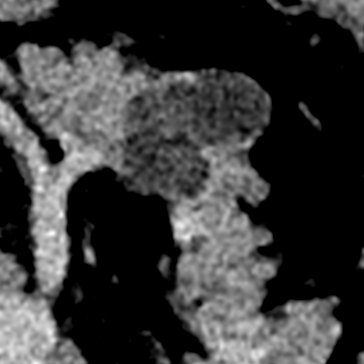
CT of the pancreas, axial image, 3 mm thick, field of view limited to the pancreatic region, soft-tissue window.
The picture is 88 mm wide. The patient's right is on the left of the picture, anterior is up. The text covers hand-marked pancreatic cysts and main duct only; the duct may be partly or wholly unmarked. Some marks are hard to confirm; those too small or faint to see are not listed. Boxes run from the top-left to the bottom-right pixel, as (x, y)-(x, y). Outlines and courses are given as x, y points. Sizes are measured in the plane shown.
Findings: This slice shows a cystic lesion in the pancreas, about 41 x 28 mm. Its attenuation is about 15 HU. The edge of the cyst runs through (207, 70) (245, 76) (263, 90) (268, 110) (262, 127) (243, 142) (219, 143) (207, 148) (204, 155) (209, 163) (208, 177) (204, 187) (194, 195) (177, 199) (146, 195) (132, 190) (125, 184) (126, 170) (117, 148) (125, 134) (124, 115) (128, 102) (138, 94) (150, 92) (158, 85) (192, 82).
Impression: Pancreatic cystic lesion, up to 41 mm.